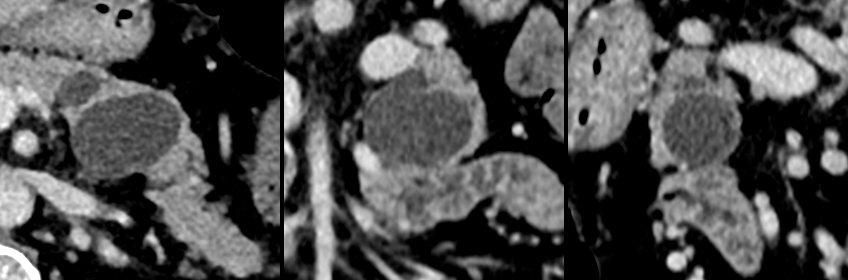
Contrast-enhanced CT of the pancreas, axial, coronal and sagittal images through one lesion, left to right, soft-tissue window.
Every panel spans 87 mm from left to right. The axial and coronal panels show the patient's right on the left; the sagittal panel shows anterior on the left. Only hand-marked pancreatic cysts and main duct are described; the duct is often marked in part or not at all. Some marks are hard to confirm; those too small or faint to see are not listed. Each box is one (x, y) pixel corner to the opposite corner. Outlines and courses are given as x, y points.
The three planes cross in a pancreatic cystic lesion. Dimensions on these planes: 35 (transverse) x 27 (AP) x 31 (craniocaudal) mm. Its volume is about 13 mL. One further cystic lesion is also in view. The attenuation of the central lesion is about 5 HU. The main pancreatic duct is visible on the axial panel, about 2 mm in caliber. Outline of the cyst on the axial panel: 148,92 155,93 166,99 177,108 180,115 180,125 176,142 165,154 148,167 143,169 133,168 117,178 99,177 88,171 71,141 73,128 82,112 96,103 115,96 128,97. The edge of the cyst on the coronal panel runs through 410,68 423,72 425,76 432,81 433,89 456,94 472,106 472,126 469,139 460,150 434,167 421,168 387,160 372,151 365,140 366,126 361,117 373,91 387,89 394,77. The edge of the cyst on the sagittal panel runs through 691,76 705,81 706,82 702,88 704,91 722,97 730,105 734,114 734,125 740,131 738,142 732,149 725,152 705,167 695,170 689,170 687,163 670,151 665,143 663,130 664,111 673,101 675,87 677,85 682,85 684,79.